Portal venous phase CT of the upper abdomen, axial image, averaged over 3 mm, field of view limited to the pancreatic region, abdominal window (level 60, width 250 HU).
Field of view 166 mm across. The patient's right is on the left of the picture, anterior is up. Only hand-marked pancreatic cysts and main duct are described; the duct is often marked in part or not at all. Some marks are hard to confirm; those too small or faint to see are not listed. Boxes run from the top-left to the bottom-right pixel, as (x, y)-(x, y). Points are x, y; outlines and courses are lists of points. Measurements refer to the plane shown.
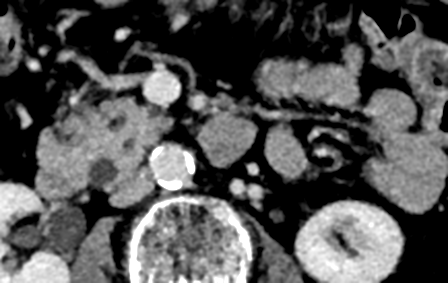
This slice shows a cyst in the pancreas, about 5 mm. The distance from it to the main pancreatic duct is about 10 mm. The main pancreatic duct is cut across, about 4 mm wide. Cyst at (152, 113). Main duct at (128, 145).